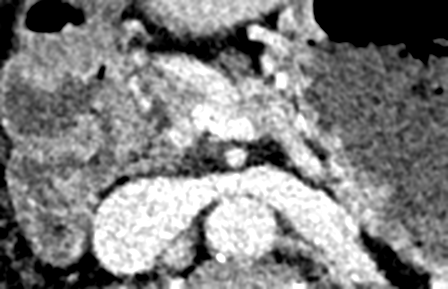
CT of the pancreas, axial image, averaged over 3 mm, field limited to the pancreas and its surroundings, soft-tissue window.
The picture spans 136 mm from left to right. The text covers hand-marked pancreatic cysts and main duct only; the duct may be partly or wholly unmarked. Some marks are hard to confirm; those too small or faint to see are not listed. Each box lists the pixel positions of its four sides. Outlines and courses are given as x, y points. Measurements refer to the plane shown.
FINDINGS: Two pancreatic cystic lesions are seen on this slice. They are listed from left to right on the picture. The first is about 16 x 9 mm. The second measures about 9 by 4 mm. The main duct crosses this plane, about 2 mm in diameter. The edge of the first cyst runs through (201, 136) (205, 136) (211, 141) (219, 142) (223, 147) (220, 155) (210, 160) (201, 170) (194, 173) (185, 173) (178, 170) (177, 165) (182, 160) (187, 148) (193, 140). The edge of the second cyst runs through (219, 58) (225, 62) (232, 72) (235, 78) (234, 81) (230, 81) (214, 65) (214, 61). Main duct: (257, 98).
IMPRESSION: Two pancreatic cysts in this view. Main pancreatic duct up to about 2 mm in this view.